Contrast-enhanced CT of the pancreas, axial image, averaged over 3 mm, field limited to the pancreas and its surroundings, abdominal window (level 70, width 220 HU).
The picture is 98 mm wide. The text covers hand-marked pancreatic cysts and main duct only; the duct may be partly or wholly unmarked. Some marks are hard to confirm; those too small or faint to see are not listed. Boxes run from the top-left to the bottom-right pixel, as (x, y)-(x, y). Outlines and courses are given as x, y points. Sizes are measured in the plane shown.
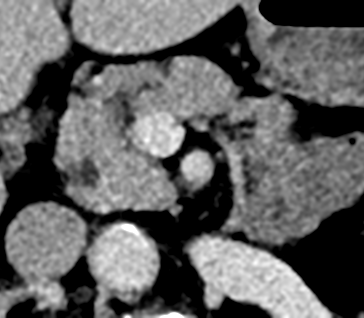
FINDINGS: Pancreatic cystic lesion, about 11 x 6 mm in this plane. The main duct crosses this plane, about 3 mm wide. Outline of the cyst: (119, 90) (128, 92) (129, 110) (133, 116) (133, 121) (124, 131) (121, 130) (121, 120) (115, 116) (115, 104) (108, 102). Main duct at (146, 86).
Impression: Pancreatic cystic lesion. Main duct up to about 3 mm wide where seen.